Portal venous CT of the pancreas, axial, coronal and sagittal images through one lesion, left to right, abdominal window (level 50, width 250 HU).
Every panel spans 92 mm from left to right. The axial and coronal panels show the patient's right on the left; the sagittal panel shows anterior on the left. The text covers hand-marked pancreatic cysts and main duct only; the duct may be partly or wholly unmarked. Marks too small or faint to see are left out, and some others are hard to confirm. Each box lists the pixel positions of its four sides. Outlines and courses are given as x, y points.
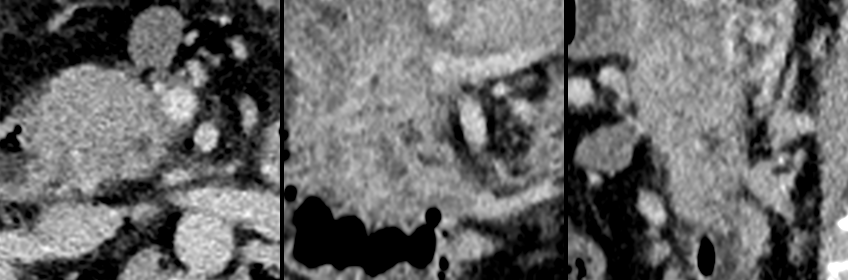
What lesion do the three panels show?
The three planes cross in a pancreatic cystic lesion. On these planes it measures about 8 mm transverse, 6 mm anteroposterior and 7 mm craniocaudal. The panels also cut one other cystic lesion. Cyst on the axial panel: left=136, top=137, right=151, bottom=151. The edge of the cyst on the coronal panel runs through (408, 121) (411, 121) (422, 135) (422, 138) (419, 141) (407, 141) (407, 132) (398, 126) (399, 123). Cyst on the sagittal panel at left=703, top=130, right=719, bottom=151.